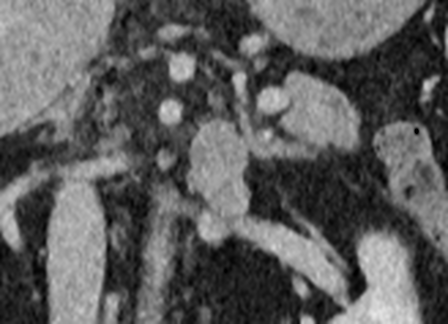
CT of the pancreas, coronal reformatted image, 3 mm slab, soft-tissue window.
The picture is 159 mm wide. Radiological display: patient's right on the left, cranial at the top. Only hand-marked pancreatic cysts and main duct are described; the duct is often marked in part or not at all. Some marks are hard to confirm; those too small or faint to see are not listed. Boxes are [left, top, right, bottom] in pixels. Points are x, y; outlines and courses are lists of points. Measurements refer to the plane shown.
On this image: There is a pancreatic cyst, measuring about 5 mm on this plane. Position of the cyst: [332, 97, 343, 111].
IMPRESSION: Pancreatic cyst.